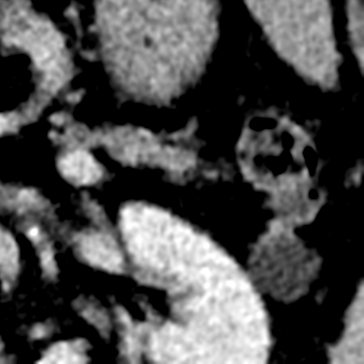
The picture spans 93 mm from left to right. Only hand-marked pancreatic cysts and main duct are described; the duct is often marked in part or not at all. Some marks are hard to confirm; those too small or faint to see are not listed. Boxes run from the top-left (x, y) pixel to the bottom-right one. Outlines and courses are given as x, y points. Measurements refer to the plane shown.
Contrast-enhanced CT of the pancreas, axial image, 3 mm thick, abdominal window (level 60, width 250 HU).
Findings: Pancreatic cystic lesion, about 1.8 x 1.6 cm in this plane. It measures about 5 HU. Cyst: (250, 235) to (316, 297).
Summary: Pancreatic cystic lesion.